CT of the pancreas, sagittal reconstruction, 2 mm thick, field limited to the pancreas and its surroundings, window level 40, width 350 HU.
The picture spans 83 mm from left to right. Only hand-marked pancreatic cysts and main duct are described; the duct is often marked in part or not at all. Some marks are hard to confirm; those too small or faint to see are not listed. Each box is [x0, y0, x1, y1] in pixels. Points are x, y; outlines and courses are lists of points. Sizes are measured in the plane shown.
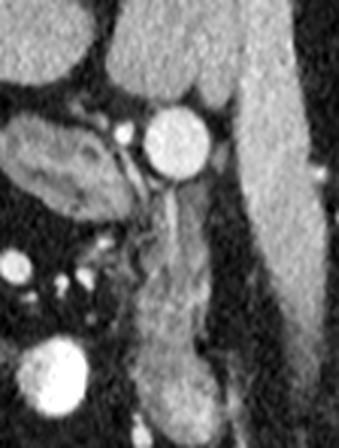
{"cysts": "This plane shows a cyst in the pancreas, about 4 mm.", "position": "Cyst at (190, 199).", "impression": "Pancreatic cyst."}